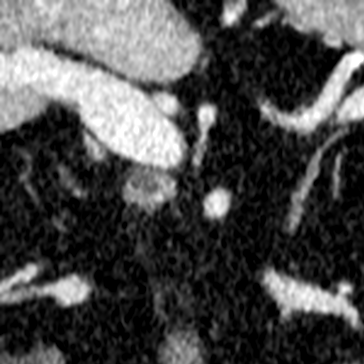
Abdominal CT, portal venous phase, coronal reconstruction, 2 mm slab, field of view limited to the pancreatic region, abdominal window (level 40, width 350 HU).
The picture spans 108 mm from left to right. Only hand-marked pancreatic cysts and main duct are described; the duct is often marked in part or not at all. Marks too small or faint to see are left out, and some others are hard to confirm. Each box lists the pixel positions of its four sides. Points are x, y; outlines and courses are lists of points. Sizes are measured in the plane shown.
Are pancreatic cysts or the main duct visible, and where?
A cystic lesion is seen in the pancreas; it measures about 11 by 6 mm here. The edge of the cyst runs through (129, 173) (151, 175) (158, 181) (157, 189) (151, 194) (146, 195) (140, 189) (133, 187) (123, 180) (123, 177).